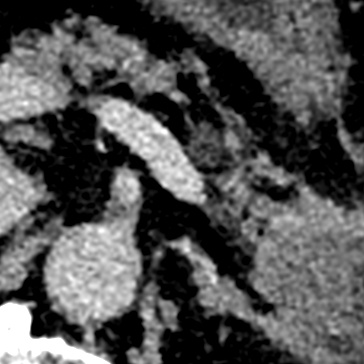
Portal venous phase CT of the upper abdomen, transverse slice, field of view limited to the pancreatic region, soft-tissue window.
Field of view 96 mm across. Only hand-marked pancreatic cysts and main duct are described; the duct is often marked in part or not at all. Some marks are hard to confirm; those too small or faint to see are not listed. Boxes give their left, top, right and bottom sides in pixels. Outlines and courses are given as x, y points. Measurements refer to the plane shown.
Findings: A cyst is seen in the pancreas; it measures about 1.3 x 1.1 cm here. It measures about 5 HU. Cyst at left=184, top=122, right=227, bottom=168.
Summary: Pancreatic cyst.